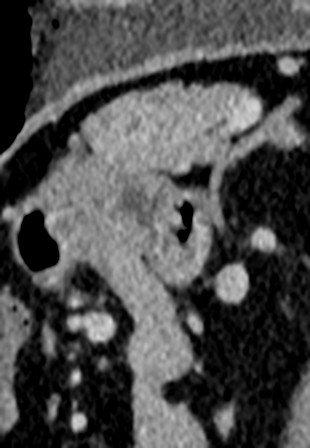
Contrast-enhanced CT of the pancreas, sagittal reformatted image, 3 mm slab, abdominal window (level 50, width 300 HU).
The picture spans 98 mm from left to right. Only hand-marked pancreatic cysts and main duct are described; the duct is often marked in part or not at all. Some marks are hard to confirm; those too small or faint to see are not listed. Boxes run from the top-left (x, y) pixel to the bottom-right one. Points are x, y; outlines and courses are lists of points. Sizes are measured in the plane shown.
On this image: No pancreatic cyst is seen on this plane. The main duct crosses this plane, about 2 mm in diameter. Main duct: (134, 124).
Summary: Main duct up to about 2 mm wide where seen.